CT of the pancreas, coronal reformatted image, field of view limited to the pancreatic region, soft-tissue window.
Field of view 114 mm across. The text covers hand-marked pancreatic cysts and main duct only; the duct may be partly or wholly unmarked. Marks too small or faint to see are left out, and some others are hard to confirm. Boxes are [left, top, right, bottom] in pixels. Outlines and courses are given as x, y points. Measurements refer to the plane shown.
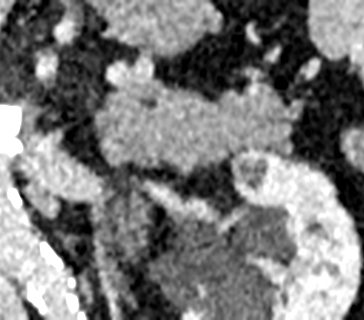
Findings: This plane shows a cystic lesion in the pancreas, about 6 x 5 mm. Position of the cyst: [142, 93, 156, 109].
Summary: Pancreatic cystic lesion.